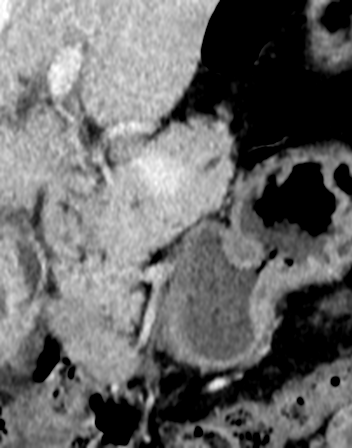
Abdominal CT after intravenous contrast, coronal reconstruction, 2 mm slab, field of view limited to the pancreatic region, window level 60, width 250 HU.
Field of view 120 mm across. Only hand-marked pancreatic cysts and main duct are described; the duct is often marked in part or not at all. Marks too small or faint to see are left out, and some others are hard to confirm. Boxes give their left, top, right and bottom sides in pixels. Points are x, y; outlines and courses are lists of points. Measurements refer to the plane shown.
No pancreatic cyst is seen on this plane. The main duct is cut in two separate segments on this plane, about 3 mm in caliber. First duct segment: (136, 203). Position of the second duct segment: (213, 162).